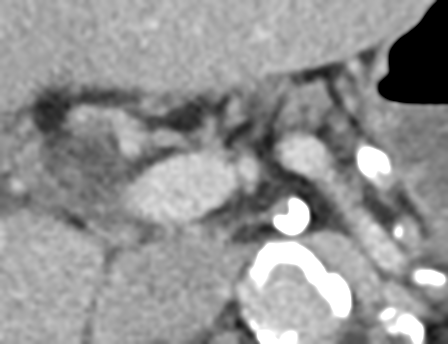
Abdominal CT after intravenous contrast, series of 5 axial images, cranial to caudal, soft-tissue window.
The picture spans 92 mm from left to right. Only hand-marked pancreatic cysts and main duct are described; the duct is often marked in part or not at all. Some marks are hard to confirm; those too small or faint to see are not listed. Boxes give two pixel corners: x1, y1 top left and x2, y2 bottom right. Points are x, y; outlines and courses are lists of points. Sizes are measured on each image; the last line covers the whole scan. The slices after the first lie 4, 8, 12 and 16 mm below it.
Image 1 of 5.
This slice shows a cyst in the pancreas, about 3 mm. Position of the cyst: (252, 102).
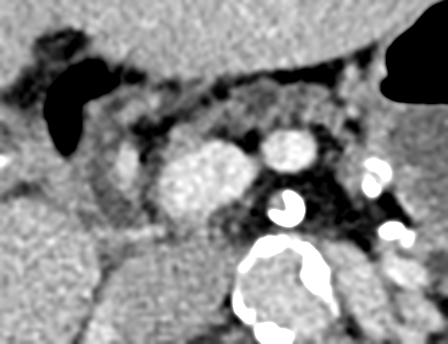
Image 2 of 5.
A cyst is seen in the pancreas; it measures about 7 by 6 mm here. Position of the cyst: x1=240 y1=85 x2=275 y2=112.
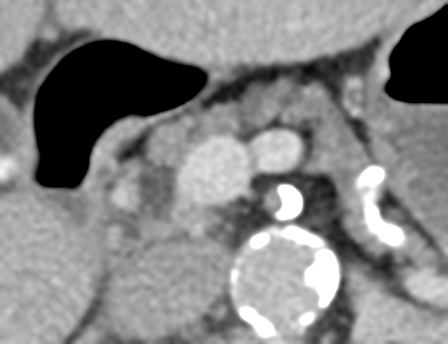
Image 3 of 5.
The main pancreatic duct is cut across, about 3 mm wide. Main duct at (196, 129).
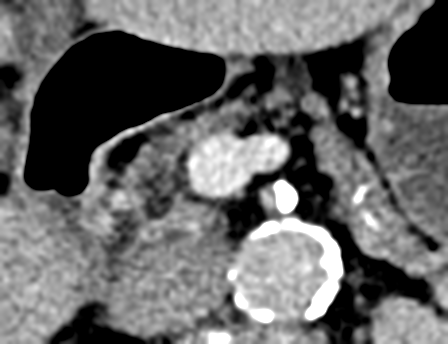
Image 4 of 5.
This slice shows two cysts in the pancreas. From left to right on the picture: The first measures about 8 by 6 mm. The second is about 5 mm. Position of the first cyst: x1=278 y1=62 x2=311 y2=95. Second cyst at (317, 200).
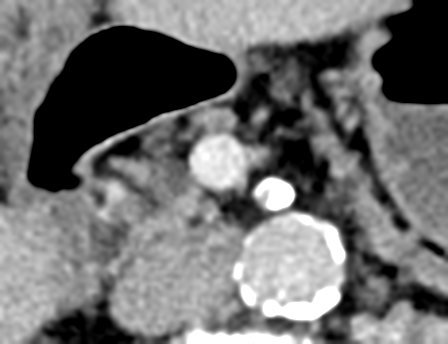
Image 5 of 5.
There are two pancreatic cysts in view. They are listed from left to right on the picture. The first is about 6 x 5 mm. The second measures about 10 x 6 mm. The attenuation of the second is about 15 HU. Position of the first cyst: x1=279 y1=61 x2=304 y2=91. Position of the second cyst: x1=317 y1=176 x2=355 y2=210.
Impression: The largest cyst measures up to 12 mm.